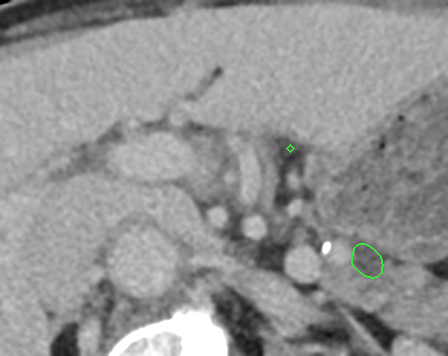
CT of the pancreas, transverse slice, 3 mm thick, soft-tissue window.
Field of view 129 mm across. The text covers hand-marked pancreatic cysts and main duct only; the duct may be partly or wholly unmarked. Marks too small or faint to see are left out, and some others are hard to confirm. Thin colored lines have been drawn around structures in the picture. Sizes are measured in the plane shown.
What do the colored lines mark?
The green outline marks a pancreatic cyst. There is a pancreatic cyst, measuring about 10 x 7 mm on this slice. Its attenuation is about 10 HU.